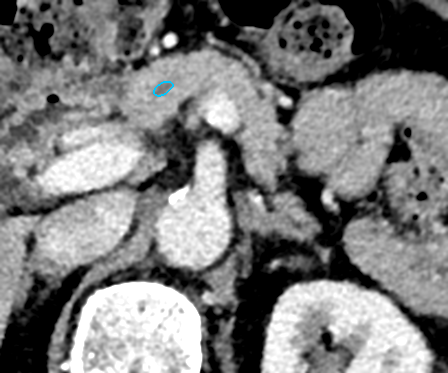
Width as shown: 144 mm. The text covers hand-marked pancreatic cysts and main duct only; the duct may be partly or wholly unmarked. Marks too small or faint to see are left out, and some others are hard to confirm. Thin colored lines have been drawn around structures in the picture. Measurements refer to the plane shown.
Portal venous phase CT of the upper abdomen, transverse slice, 3 mm slab, field of view limited to the pancreatic region, soft-tissue window.
The blue outline marks the main pancreatic duct. The main pancreatic duct is cut across, about 3 mm in caliber.